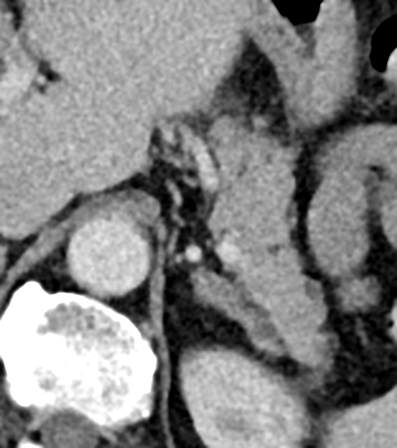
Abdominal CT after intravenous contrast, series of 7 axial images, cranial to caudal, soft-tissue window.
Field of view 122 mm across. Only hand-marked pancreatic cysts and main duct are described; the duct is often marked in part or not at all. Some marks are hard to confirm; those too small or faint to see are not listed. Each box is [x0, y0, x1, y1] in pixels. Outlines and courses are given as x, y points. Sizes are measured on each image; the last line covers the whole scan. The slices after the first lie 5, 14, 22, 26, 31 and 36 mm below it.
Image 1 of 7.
This slice shows a cystic lesion in the pancreas, about 7 x 6 mm. Cyst at [225, 92, 244, 111].
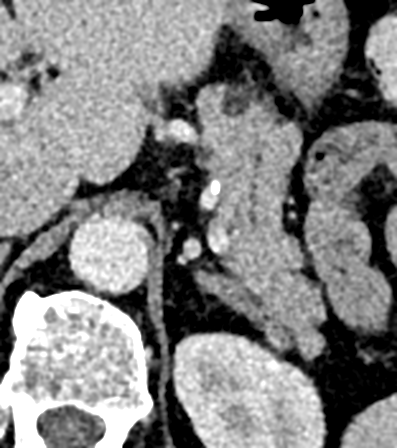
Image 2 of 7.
This slice shows a cystic lesion in the pancreas, about 11 x 9 mm. The main duct is cut in two separate segments on this slice, about 3 mm in caliber. Cyst at [221, 84, 251, 116]. First duct segment at (258, 157). The second duct segment runs through 253,190 253,219.
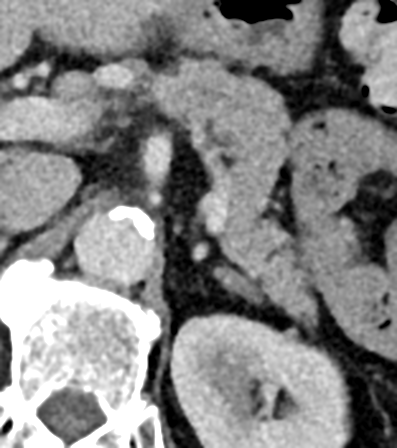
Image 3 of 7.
No pancreatic cyst is seen on this slice. An 8 mm stretch of the main pancreatic duct lies in the plane, about 2 mm in caliber. Course of the main duct: 203,91 219,95.
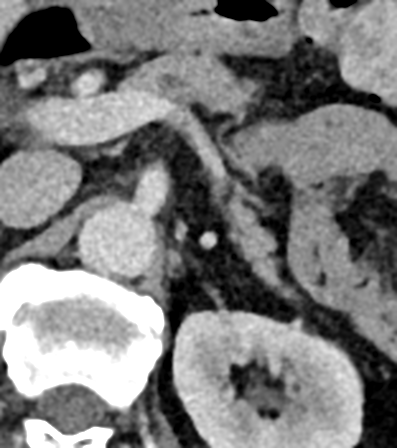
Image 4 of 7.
No pancreatic cyst is seen on this slice. The main duct crosses this plane, about 4 mm in caliber. Position of the main duct: (167, 81).
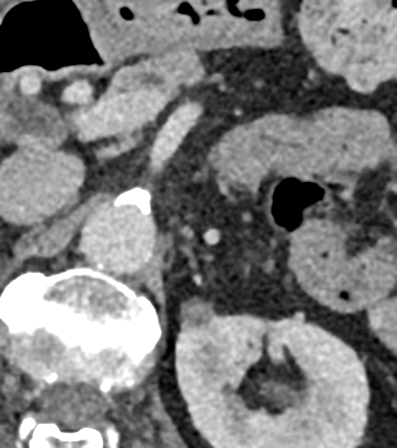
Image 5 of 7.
This slice does not pass through a cyst. The main duct crosses this plane, about 4 mm in caliber. Main duct at (148, 78).
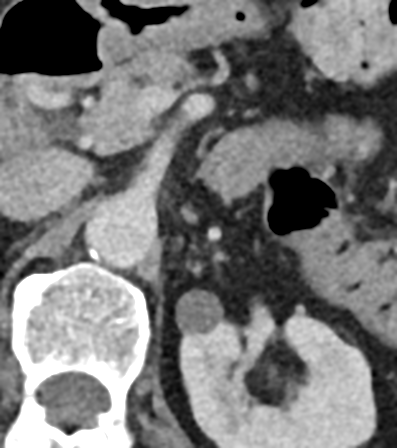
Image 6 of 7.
This slice does not pass through a cyst. The main duct crosses this plane, about 4 mm in caliber. Main duct: (141, 81).
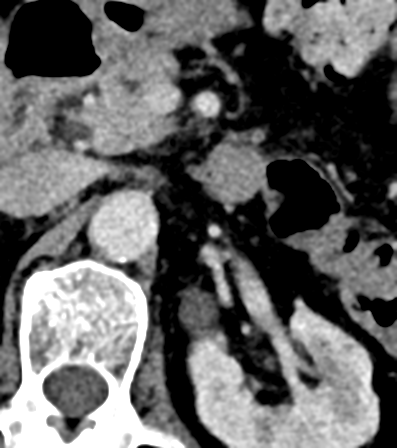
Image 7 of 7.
This slice does not pass through a cyst. The main pancreatic duct is cut across, about 4 mm in caliber. Main duct at (131, 86).
Conclusion: One cystic lesion in the pancreas, 12 mm. Main pancreatic duct up to about 4 mm.